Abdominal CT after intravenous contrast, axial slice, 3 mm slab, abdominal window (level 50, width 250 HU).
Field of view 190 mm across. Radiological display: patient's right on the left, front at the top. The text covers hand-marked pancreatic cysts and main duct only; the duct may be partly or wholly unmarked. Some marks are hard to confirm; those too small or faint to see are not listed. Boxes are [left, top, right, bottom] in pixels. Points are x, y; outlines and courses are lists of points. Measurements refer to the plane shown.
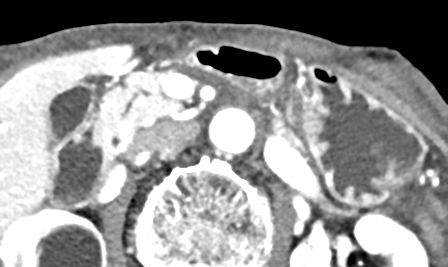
{"main duct": "The main duct crosses this plane, about 2 mm in diameter.", "position": "Position of the main duct: (129, 104).", "impression": "Main duct up to about 2 mm wide where seen."}